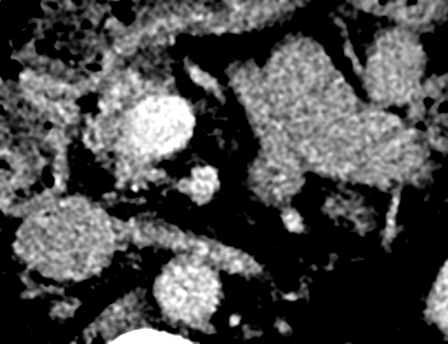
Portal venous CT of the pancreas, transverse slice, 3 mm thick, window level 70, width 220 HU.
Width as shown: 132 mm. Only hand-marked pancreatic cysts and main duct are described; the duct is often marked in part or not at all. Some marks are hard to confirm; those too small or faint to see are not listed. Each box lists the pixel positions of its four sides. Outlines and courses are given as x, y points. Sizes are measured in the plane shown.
{"cysts": "There is a pancreatic cystic lesion, measuring about 11 mm on this slice.", "measurements": "It measures about 5 HU.", "position": "The edge of the cyst runs through (152, 48) (163, 48) (169, 55) (171, 72) (161, 81) (144, 78) (137, 70) (142, 51).", "impression": "Cystic lesion in the pancreas."}